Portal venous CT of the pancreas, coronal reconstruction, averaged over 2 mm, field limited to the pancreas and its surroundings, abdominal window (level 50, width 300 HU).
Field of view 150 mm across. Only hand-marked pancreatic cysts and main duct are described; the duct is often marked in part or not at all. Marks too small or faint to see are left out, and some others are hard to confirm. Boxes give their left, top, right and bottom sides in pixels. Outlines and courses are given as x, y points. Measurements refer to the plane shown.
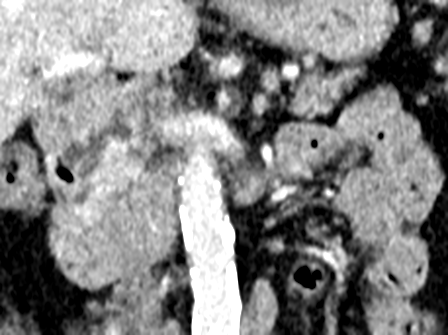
This plane shows two cystic lesions in the pancreas. From left to right on the picture: The first measures about 8 by 7 mm. The second is about 9 by 5 mm. The edge of the first cyst runs through (71, 141) (75, 141) (82, 147) (85, 150) (85, 154) (70, 162) (64, 158) (63, 151) (66, 145). Outline of the second cyst: (120, 122) (125, 124) (129, 129) (129, 134) (124, 139) (115, 137) (105, 130) (106, 126).